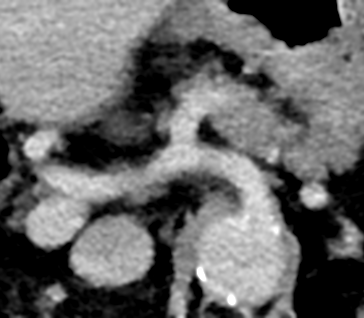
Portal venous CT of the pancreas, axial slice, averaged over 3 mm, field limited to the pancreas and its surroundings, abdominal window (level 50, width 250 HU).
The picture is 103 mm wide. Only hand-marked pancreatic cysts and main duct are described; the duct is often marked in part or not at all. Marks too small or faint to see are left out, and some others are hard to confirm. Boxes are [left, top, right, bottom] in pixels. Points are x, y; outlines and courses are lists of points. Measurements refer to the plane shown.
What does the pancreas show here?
This slice shows a cyst in the pancreas, about 13 by 9 mm. Its attenuation is about 0 HU. Cyst: [102, 114, 147, 144].